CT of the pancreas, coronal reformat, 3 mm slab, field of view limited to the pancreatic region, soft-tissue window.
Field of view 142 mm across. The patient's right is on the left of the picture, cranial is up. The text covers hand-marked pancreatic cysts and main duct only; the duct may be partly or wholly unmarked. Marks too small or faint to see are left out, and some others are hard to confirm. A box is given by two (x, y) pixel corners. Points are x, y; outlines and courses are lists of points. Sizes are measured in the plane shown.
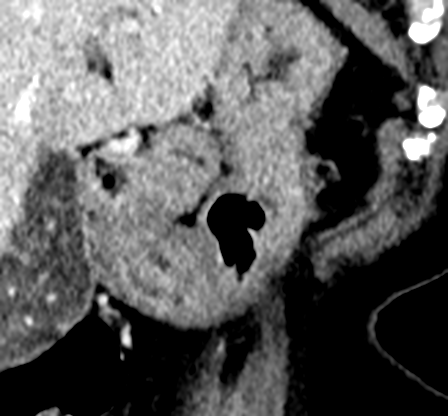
{"cysts": "No pancreatic cyst is seen on this plane.", "main duct": "The main pancreatic duct runs in this plane for about 12 mm, about 3 mm wide.", "position": "Course of the main duct: (177, 151) (201, 162).", "impression": "Main duct up to about 3 mm wide where seen."}